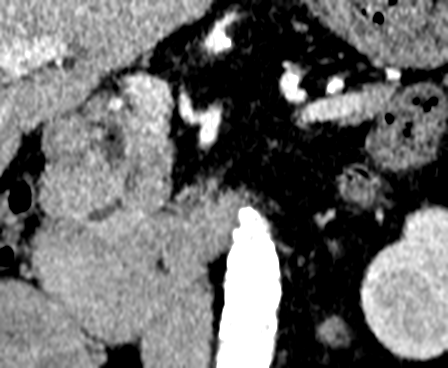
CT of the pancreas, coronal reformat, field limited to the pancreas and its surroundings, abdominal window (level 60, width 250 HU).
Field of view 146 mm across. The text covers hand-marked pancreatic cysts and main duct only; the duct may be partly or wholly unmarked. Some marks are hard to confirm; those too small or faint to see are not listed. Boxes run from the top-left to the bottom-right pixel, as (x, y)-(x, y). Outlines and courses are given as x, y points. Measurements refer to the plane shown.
- Cysts: This plane does not pass through a cyst.
- Main duct: The main duct is cut in two separate segments on this plane, about 4 mm in diameter.
- Position: Course of the first duct segment: (92, 215) (117, 205). Second duct segment: (130, 181).
- Impression: Main duct up to about 4 mm wide where seen.